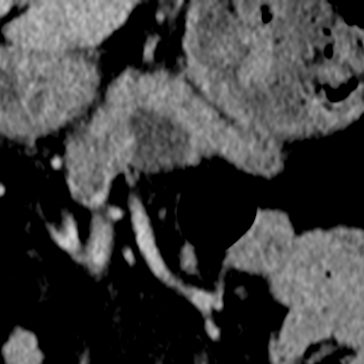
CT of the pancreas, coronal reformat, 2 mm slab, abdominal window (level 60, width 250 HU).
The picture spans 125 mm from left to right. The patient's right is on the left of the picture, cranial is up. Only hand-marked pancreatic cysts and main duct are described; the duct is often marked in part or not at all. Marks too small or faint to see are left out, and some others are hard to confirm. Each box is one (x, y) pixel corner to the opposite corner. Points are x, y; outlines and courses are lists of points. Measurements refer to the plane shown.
- Cysts: Pancreatic cystic lesion, about 2.7 x 2.1 cm in this plane.
- Measurements: It measures about 10 HU.
- Position: Cyst: (129, 106) to (190, 171).
- Impression: Pancreatic cystic lesion.